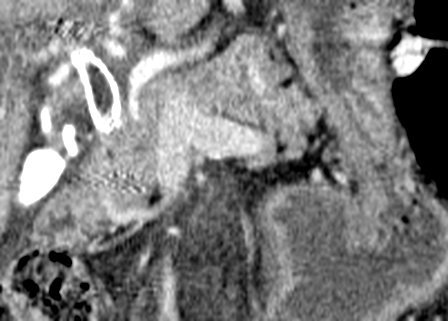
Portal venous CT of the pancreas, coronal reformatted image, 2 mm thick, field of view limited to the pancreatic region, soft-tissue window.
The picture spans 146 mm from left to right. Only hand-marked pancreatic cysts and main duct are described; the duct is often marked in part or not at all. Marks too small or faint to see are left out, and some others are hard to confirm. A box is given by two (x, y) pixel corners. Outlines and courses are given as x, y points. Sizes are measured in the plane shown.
FINDINGS: This plane does not pass through a cyst. The main pancreatic duct meets this plane in two places, about 2 mm in caliber. First duct segment: (140, 148). Second duct segment at (292, 103).
Conclusion: Main duct up to about 2 mm wide where seen.